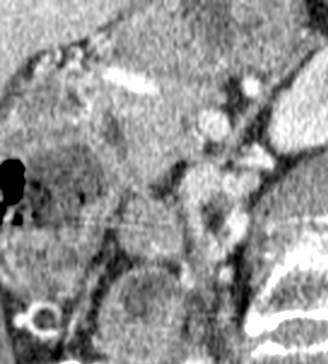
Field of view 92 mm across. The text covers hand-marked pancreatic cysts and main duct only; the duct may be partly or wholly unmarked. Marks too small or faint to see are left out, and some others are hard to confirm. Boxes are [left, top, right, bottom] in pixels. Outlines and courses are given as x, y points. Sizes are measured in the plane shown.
Portal venous phase CT of the upper abdomen, sagittal reconstruction, field of view limited to the pancreatic region, abdominal window (level 40, width 350 HU).
Findings: This plane shows a cystic lesion in the pancreas, about 13 x 6 mm. It measures about 5 HU. It lies less than 1 mm from the main pancreatic duct on this image. The main duct crosses this plane, about 2 mm in diameter. The edge of the cyst runs through 110,117 118,121 121,126 127,147 127,155 124,159 117,155 115,149 104,140 102,135 104,124. Main duct: (108, 111).
Impression: Pancreatic cystic lesion, up to 13 mm. Main pancreatic duct up to about 2 mm in this view.